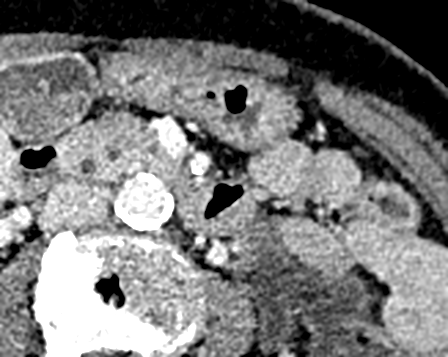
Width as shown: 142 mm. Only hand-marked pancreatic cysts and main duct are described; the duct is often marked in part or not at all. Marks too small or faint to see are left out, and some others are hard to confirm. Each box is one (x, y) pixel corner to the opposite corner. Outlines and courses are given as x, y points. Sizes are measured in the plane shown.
CT of the pancreas, transverse slice, soft-tissue window.
Description: No pancreatic cyst is seen on this slice. The main pancreatic duct is cut across, about 4 mm wide. Main duct at (113, 153).
Impression: Main pancreatic duct up to about 4 mm in this view.